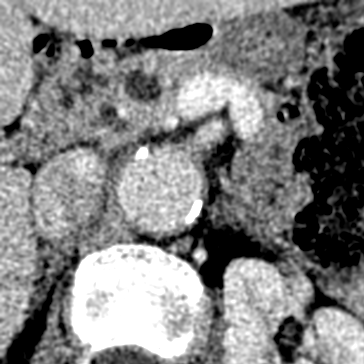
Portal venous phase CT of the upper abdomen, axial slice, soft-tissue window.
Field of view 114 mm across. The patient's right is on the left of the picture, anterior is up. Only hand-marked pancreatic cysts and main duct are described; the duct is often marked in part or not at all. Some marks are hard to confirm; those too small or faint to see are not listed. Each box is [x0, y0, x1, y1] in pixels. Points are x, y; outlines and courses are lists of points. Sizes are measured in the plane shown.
Pancreatic cyst, about 1.3 x 1.0 cm in this plane. Its attenuation is about 10 HU; the surrounding tissue measures about 95 HU. Cyst: [124, 70, 160, 102].